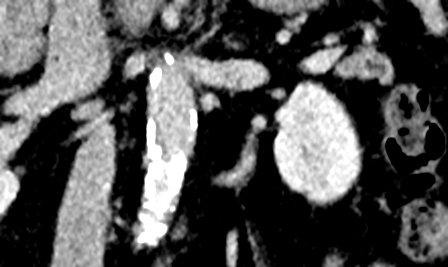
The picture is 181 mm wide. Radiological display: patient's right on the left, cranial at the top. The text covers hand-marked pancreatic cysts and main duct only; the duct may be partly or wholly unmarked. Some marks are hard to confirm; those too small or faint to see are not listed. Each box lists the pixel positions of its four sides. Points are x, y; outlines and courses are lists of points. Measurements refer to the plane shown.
CT of the pancreas, coronal reconstruction, 2 mm slab, field limited to the pancreas and its surroundings, soft-tissue window.
There is a pancreatic cystic lesion, measuring about 8 x 3 mm on this plane. Cyst at left=366, top=60, right=383, bottom=71.